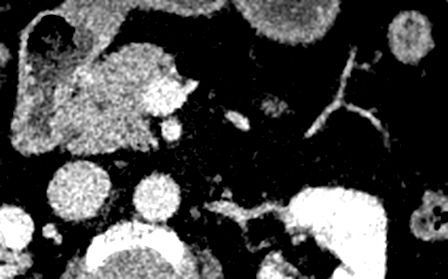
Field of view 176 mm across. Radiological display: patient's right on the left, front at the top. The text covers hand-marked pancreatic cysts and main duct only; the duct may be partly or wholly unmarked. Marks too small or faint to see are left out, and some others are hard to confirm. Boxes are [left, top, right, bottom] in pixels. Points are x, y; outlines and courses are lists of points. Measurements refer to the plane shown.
CT of the pancreas, axial image, field of view limited to the pancreatic region, abdominal window (level 60, width 250 HU).
- Cysts: There is a pancreatic cystic lesion, measuring about 4 mm on this slice.
- Position: Position of the cyst: (99, 105).
- Impression: Pancreatic cystic lesion.